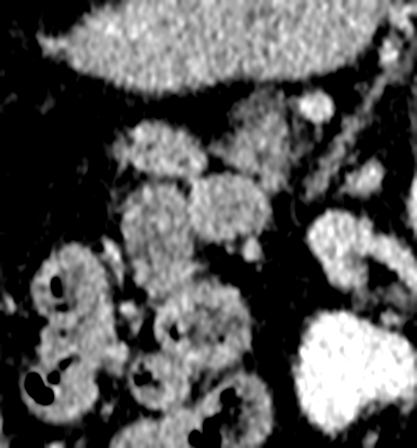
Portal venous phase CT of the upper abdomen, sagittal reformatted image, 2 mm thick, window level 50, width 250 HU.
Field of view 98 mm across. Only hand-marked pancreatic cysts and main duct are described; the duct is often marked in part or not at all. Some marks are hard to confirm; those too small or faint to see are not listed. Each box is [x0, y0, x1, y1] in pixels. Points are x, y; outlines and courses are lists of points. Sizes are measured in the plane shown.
There is a pancreatic cyst, measuring about 7 x 5 mm on this plane. Position of the cyst: [248, 96, 270, 121].